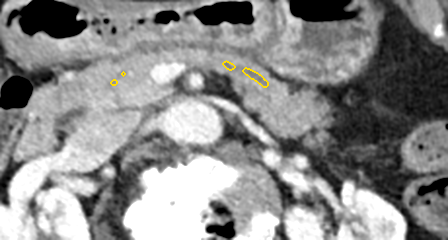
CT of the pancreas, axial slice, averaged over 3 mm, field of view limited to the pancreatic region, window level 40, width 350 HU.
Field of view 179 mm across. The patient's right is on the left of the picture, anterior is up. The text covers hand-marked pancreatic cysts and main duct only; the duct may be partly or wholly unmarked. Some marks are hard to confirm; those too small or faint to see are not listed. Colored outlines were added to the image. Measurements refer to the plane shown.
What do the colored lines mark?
The yellow outline marks the main pancreatic duct. No pancreatic cyst is seen on this slice. The main duct is cut in two separate segments on this slice, about 3 mm wide.